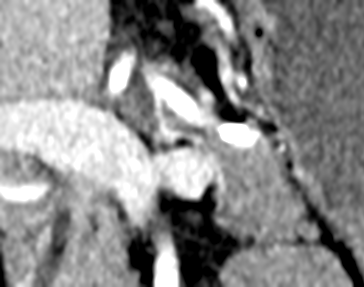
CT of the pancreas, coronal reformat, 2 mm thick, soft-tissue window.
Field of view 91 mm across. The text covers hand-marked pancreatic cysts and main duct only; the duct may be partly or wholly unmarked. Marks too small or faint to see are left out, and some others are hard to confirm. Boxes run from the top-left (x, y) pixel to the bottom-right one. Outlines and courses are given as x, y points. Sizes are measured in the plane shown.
FINDINGS: There is a pancreatic cyst, measuring about 4 mm on this plane. Cyst at (93, 225).
IMPRESSION: Pancreatic cyst.